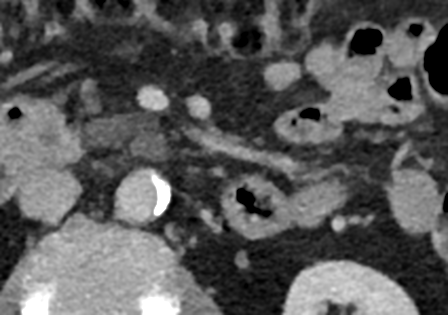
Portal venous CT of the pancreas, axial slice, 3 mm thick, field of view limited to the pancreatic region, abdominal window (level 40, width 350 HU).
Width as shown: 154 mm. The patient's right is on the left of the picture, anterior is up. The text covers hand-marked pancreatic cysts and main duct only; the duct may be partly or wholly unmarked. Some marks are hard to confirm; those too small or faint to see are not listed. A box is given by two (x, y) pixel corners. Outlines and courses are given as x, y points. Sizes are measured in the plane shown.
Pancreatic cyst, about 2.6 x 1.3 cm in this plane. It measures about -5 HU. Position of the cyst: (97, 114)-(168, 159).